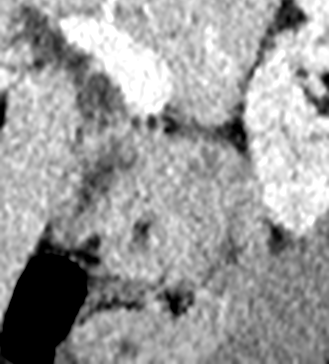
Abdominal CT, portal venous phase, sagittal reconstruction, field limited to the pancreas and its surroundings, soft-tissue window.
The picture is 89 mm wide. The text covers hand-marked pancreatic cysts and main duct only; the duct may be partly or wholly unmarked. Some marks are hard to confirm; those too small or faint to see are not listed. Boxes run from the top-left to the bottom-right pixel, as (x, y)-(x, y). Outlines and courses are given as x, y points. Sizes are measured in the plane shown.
Description: There is a pancreatic cyst, measuring about 10 x 5 mm on this plane. The edge of the cyst runs through (140, 217) (146, 217) (149, 220) (149, 239) (144, 249) (137, 248) (132, 251) (129, 249) (129, 243) (133, 224).
Summary: Pancreatic cyst.